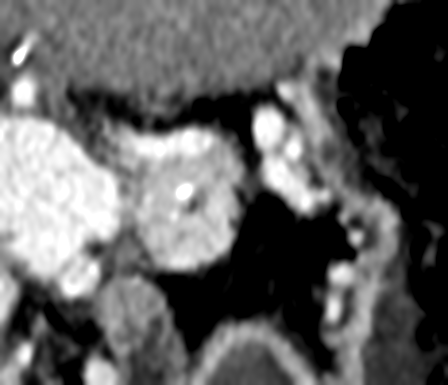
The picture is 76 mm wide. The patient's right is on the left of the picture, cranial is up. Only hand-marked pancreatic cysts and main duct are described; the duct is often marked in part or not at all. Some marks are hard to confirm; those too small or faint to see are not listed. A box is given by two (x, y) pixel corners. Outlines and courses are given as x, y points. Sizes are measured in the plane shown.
Portal venous phase CT of the upper abdomen, coronal reformat, averaged over 2 mm, field limited to the pancreas and its surroundings, window level 70, width 220 HU.
FINDINGS: This plane does not pass through a cyst. The main duct crosses this plane, about 3 mm in diameter. Main duct at (198, 201).
IMPRESSION: Main duct up to about 3 mm wide where seen.